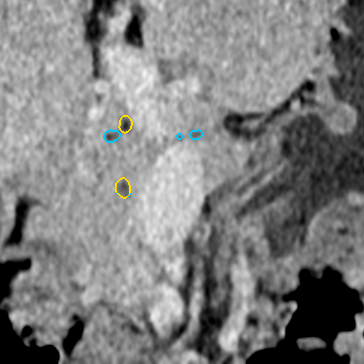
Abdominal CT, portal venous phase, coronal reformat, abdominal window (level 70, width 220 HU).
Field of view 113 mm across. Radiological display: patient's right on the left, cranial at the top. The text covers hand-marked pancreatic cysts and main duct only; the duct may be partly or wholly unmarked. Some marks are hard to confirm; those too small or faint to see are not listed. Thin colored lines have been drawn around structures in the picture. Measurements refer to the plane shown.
The structures outlined in yellow are cystic lesions of the pancreas. The blue outline marks the main pancreatic duct. There are two pancreatic cystic lesions in view. They are listed from left to right, the upper first where one lies above another. The first measures about 5 mm. The second measures about 6 by 4 mm. The main duct is cut in two separate segments on this plane, about 3 mm wide.